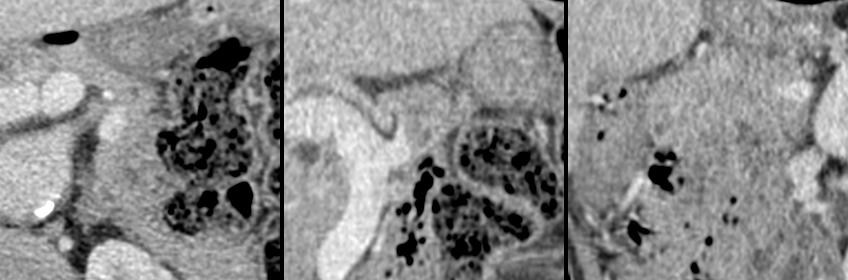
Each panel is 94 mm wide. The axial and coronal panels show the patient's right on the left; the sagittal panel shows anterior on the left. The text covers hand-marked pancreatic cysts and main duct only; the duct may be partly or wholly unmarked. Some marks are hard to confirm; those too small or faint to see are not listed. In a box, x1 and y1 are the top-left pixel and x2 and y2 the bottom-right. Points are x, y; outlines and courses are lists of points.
Contrast-enhanced CT of the pancreas, axial, coronal and sagittal images through one lesion, left to right, abdominal window (level 40, width 350 HU).
FINDINGS: All three panels show a cystic lesion in the pancreas. Dimensions on these planes: 3 (transverse) x 4 (AP) x 4 (craniocaudal) mm. The panels also cut one other cystic lesion. The main pancreatic duct is visible on the coronal panel, about 2 mm in caliber. At its closest the lesion is about 5 mm from the main duct. Cyst on the axial panel at (134, 91). Position of the cyst on the coronal panel: (427, 133). Position of the cyst on the sagittal panel: (660, 129).
IMPRESSION: 4 mm cystic lesion in the pancreas.